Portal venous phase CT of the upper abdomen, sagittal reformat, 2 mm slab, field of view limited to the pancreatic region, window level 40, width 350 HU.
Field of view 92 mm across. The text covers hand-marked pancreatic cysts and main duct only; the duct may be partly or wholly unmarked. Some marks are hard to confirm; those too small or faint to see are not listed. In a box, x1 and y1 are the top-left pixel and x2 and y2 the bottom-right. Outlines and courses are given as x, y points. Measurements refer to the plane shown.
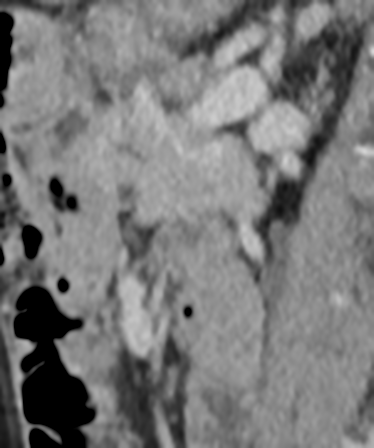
- Cysts: Pancreatic cystic lesion, about 8 by 5 mm in this plane.
- Measurements: The distance from it to the main pancreatic duct is about 4 mm.
- Main duct: The main pancreatic duct is cut across, about 2 mm in caliber.
- Position: Position of the cyst: x1=116 y1=175 x2=135 y2=204. Position of the main duct: (125, 148).
- Impression: Pancreatic cystic lesion, up to 8 mm. Main pancreatic duct up to about 2 mm in this view.